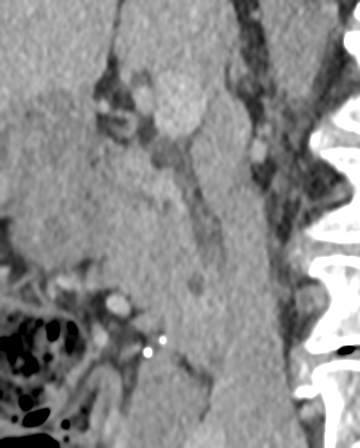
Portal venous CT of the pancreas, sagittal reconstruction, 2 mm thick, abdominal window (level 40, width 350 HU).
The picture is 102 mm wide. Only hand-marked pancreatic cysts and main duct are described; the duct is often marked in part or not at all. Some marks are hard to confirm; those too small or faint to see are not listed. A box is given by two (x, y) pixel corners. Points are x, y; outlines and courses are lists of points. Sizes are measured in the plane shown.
No pancreatic cyst is seen on this plane. The main duct crosses this plane, about 4 mm in caliber. Main duct at (193, 285).